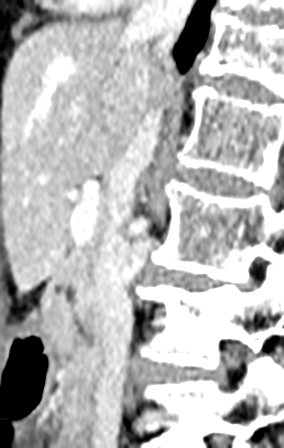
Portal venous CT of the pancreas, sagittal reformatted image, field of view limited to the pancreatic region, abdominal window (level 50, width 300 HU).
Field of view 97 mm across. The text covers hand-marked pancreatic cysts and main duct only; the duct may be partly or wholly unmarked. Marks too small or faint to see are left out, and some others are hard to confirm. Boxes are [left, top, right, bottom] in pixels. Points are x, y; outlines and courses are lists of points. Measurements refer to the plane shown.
- Cysts: This plane does not pass through a cyst.
- Main duct: The main pancreatic duct meets this plane in three places, about 3 mm in diameter.
- Position: Position of the first duct segment: (58, 289). Second duct segment: (69, 290). The third duct segment runs through 77,320 90,341.
- Impression: Main pancreatic duct up to about 3 mm in this view.